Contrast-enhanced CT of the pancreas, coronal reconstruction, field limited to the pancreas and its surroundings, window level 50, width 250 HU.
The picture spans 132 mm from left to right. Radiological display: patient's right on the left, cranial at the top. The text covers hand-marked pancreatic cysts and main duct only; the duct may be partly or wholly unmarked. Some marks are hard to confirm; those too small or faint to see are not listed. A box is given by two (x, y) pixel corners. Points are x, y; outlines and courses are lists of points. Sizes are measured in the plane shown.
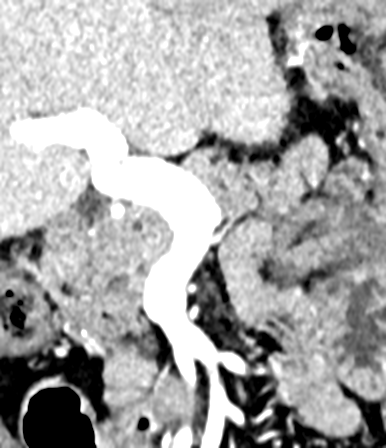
- Cysts: Pancreatic cystic lesion, about 4 mm in this plane.
- Main duct: The main duct is cut in two separate segments on this plane, 2 to 4 mm in caliber.
- Position: Cyst at (140, 269). Position of the first duct segment: (137, 227). Second duct segment: (222, 185).
- Impression: Cystic lesion in the pancreas. Main pancreatic duct up to about 4 mm in this view.